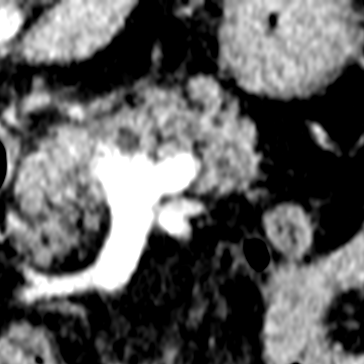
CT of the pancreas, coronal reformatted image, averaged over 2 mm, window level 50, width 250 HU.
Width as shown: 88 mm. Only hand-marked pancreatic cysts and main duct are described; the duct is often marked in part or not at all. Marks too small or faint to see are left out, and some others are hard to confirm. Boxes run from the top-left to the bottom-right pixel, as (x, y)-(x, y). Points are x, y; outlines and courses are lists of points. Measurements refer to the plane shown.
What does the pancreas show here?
There is a pancreatic cystic lesion, measuring about 6 mm on this plane. The main duct crosses this plane, about 3 mm in diameter. Cyst: (116, 128)-(139, 152). Position of the main duct: (74, 172).